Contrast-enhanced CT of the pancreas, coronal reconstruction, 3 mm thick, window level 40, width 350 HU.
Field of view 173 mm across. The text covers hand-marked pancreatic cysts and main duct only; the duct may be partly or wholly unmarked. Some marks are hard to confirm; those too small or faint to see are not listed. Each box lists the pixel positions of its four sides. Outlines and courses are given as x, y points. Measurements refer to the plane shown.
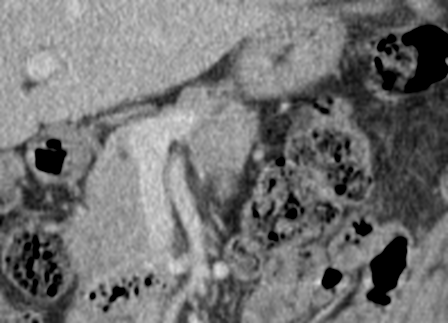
{"cysts": "This plane does not pass through a cyst.", "main duct": "The main pancreatic duct meets this plane in two places, about 3 mm in diameter.", "position": "First duct segment: (123, 155). Second duct segment: (219, 109).", "impression": "Main pancreatic duct up to about 3 mm in this view."}